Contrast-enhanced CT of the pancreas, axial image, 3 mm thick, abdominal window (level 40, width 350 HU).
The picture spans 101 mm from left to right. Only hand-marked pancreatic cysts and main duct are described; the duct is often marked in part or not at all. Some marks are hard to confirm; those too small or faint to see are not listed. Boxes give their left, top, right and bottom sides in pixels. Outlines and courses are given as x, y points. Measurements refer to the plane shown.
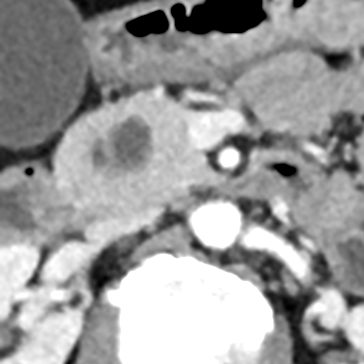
A cyst is seen in the pancreas; it measures about 1.5 x 1.0 cm here. Its attenuation is about 15 HU; the surrounding tissue measures about 125 HU. Cyst: left=113, top=117, right=149, bottom=170.